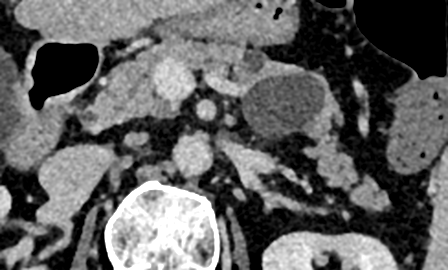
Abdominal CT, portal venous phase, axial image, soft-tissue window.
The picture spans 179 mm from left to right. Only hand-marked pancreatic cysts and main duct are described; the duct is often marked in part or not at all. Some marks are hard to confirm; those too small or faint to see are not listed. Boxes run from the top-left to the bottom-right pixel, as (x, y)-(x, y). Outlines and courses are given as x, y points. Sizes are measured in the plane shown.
{"cysts": "There are two pancreatic cystic lesions in view. They are listed from left to right on the picture. The first measures about 10 x 8 mm. The second is about 34 by 25 mm.", "measurements": "The second measures about 5 HU.", "main duct": "The main pancreatic duct meets this plane in two places, about 3 mm wide.", "position": "First cyst at (243, 50)-(262, 73). Position of the second cyst: (242, 73)-(324, 140). Position of the first duct segment: (118, 108). Course of the second duct segment: (130, 95) (146, 74).", "impression": "Two pancreatic cysts in this view. Main pancreatic duct up to about 3 mm in this view."}